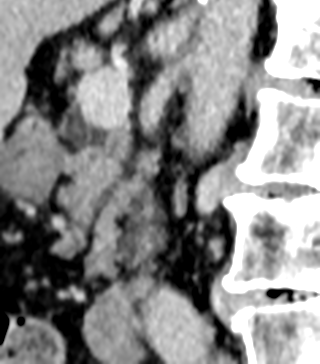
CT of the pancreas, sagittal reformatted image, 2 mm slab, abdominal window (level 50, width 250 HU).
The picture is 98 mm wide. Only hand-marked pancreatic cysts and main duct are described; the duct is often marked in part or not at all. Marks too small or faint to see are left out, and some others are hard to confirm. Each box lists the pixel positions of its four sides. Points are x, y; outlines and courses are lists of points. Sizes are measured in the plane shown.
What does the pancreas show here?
This plane shows a cystic lesion in the pancreas, about 16 by 10 mm. It measures about 15 HU. The main duct crosses this plane, about 2 mm in diameter. Position of the cyst: left=66, top=116, right=113, bottom=151. Position of the main duct: (92, 159).